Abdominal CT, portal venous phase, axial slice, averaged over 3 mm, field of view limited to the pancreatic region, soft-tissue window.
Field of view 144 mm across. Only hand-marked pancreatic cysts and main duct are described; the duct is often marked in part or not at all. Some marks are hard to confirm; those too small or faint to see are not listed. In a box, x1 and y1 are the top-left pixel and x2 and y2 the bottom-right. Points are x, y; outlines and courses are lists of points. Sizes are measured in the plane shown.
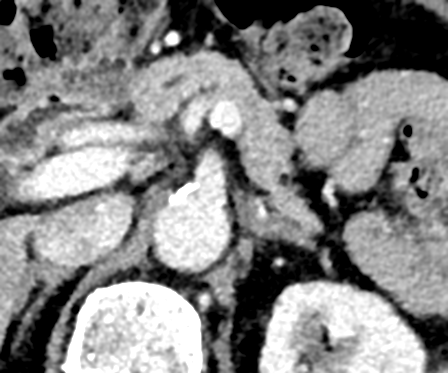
No pancreatic cyst is seen on this slice. The main pancreatic duct is cut across, about 3 mm in diameter. Main duct at (172, 82).